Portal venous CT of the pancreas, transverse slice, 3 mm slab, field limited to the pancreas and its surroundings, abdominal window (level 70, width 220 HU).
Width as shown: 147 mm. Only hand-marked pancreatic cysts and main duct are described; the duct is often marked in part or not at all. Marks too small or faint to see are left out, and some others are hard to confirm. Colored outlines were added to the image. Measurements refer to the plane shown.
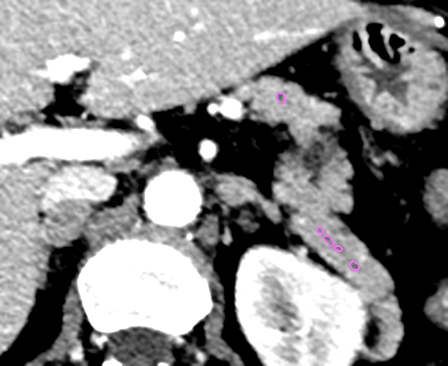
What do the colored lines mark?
The structure outlined in pink is the main pancreatic duct. No pancreatic cyst is seen on this slice. The main duct is cut in three separate segments on this slice, about 2 mm wide.